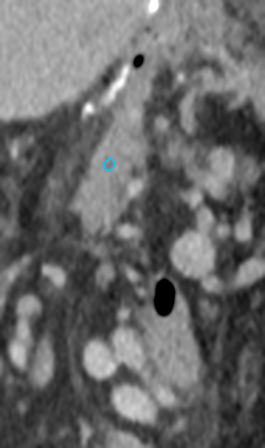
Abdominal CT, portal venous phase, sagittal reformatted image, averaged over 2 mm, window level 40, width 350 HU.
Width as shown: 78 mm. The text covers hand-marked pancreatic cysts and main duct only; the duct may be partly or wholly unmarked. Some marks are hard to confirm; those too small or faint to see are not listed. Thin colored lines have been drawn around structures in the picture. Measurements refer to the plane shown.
The blue outline marks the main pancreatic duct. The main pancreatic duct is cut across, about 2 mm in caliber.